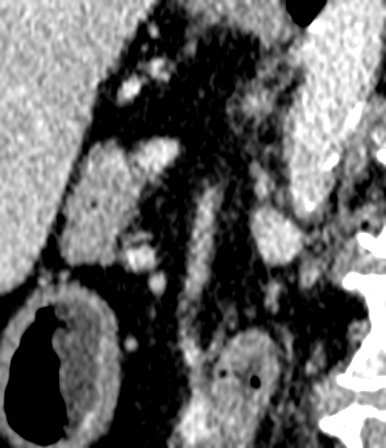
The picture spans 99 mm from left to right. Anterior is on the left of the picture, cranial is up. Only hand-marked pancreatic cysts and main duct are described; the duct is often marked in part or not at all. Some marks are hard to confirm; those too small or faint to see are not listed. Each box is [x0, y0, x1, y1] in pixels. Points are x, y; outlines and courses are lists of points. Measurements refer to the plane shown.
CT of the pancreas, sagittal reformat, 2 mm slab, field limited to the pancreas and its surroundings, window level 50, width 250 HU.
Findings: This plane does not pass through a cyst. The main duct crosses this plane, about 2 mm in diameter. Position of the main duct: (94, 202).
IMPRESSION: Main duct up to about 2 mm wide where seen.